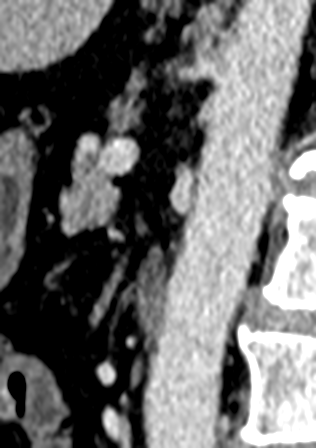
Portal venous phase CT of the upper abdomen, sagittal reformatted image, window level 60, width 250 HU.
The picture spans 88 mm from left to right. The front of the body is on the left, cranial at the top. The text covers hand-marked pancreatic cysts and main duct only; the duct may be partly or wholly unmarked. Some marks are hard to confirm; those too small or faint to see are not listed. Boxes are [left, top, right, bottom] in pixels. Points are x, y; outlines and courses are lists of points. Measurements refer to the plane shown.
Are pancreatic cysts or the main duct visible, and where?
This plane does not pass through a cyst. The main duct crosses this plane, about 2 mm wide. Position of the main duct: (89, 195).